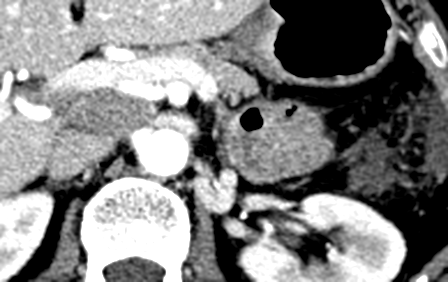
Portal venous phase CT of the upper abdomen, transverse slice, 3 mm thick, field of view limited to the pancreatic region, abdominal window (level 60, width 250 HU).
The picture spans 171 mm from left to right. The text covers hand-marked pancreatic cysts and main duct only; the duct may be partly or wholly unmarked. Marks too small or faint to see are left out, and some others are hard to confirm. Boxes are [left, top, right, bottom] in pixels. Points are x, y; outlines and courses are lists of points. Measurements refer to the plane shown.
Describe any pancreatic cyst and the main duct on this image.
No pancreatic cyst is seen on this slice. The main pancreatic duct is cut across, about 2 mm wide. Position of the main duct: (203, 60).